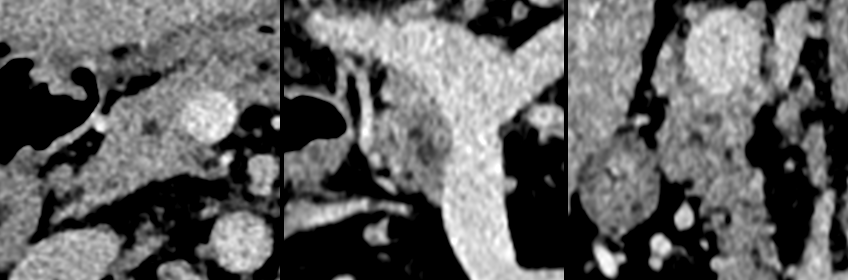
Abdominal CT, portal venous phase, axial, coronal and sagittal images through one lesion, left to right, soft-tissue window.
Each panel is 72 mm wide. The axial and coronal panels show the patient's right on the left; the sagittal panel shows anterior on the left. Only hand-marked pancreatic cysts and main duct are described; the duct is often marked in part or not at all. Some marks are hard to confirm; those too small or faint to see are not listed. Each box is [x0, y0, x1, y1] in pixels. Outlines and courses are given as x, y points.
Findings: The three planes cross in a pancreatic cyst. On these planes it measures about 4 mm transverse, 4 mm anteroposterior and 4 mm craniocaudal. The panels also cut one other cyst. The main pancreatic duct is visible on the sagittal panel, about 3 mm wide. Cyst on the axial panel: (149, 127). Cyst on the coronal panel at (414, 134). Cyst on the sagittal panel at (695, 139).
Conclusion: Pancreatic cyst, up to 4 mm.